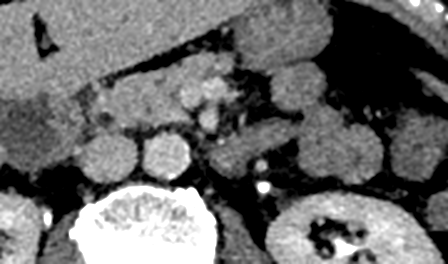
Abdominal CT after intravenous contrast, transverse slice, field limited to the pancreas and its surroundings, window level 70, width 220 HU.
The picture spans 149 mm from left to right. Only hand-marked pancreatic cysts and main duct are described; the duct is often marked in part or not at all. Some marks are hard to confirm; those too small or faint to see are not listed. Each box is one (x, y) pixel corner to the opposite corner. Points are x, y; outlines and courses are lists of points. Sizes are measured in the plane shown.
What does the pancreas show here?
No pancreatic cyst is seen on this slice. The main pancreatic duct is cut across, about 2 mm in caliber. Position of the main duct: (157, 82).